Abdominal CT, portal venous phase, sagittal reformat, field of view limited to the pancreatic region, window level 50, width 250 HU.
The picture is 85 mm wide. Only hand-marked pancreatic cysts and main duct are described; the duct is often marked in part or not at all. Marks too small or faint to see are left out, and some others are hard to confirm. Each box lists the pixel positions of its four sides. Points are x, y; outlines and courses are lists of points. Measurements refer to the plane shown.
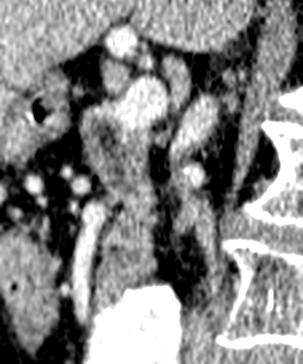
This plane shows a cyst in the pancreas, about 10 x 4 mm. The main duct crosses this plane, about 5 mm in caliber. The edge of the cyst runs through (114, 163) (122, 166) (122, 176) (131, 182) (133, 186) (133, 193) (131, 195) (127, 195) (115, 186) (116, 174) (111, 168). Position of the main duct: (106, 135).